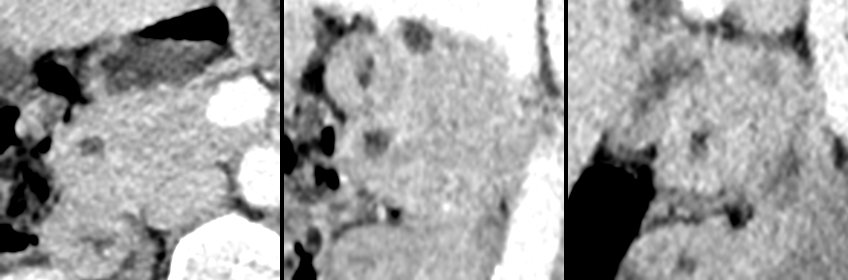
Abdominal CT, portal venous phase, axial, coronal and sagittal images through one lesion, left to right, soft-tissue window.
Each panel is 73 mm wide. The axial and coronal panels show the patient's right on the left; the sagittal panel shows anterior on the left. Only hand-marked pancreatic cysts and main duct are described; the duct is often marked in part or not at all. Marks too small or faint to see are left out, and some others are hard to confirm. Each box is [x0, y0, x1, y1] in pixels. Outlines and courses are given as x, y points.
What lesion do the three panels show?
All three panels show a cyst in the pancreas. Dimensions on these planes: 7 (transverse) x 5 (AP) x 9 (craniocaudal) mm. It extends beyond these planes, to about 12 mm at its longest. Cyst on the axial panel: [78, 136, 103, 156]. Position of the cyst on the coronal panel: [362, 127, 389, 161]. Position of the cyst on the sagittal panel: [688, 126, 708, 160].